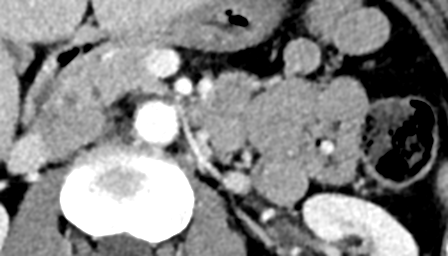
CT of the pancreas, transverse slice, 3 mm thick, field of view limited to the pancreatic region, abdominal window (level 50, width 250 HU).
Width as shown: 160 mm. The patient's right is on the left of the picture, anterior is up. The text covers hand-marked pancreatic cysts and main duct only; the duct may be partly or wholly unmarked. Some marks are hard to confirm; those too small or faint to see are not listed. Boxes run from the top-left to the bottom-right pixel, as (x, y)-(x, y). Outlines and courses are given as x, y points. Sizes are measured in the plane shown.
- Cysts: No pancreatic cyst is seen on this slice.
- Main duct: The main pancreatic duct is cut across, about 3 mm wide.
- Position: Position of the main duct: (96, 93).
- Impression: Main duct up to about 3 mm wide where seen.